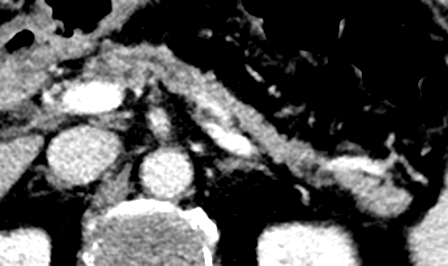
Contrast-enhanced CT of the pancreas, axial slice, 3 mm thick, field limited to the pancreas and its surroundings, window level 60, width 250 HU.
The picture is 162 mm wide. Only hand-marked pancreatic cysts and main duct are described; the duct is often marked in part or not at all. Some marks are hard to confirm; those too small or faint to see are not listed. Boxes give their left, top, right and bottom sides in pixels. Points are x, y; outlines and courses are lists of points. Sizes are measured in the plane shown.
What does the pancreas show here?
There is a pancreatic cyst, measuring about 4 mm on this slice. The main duct can be followed for about 15 mm on this slice, about 2 mm in caliber. Cyst at (128, 74). Course of the main duct: (128, 58) (151, 59) (164, 65).